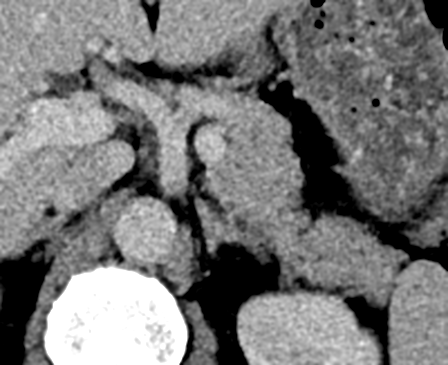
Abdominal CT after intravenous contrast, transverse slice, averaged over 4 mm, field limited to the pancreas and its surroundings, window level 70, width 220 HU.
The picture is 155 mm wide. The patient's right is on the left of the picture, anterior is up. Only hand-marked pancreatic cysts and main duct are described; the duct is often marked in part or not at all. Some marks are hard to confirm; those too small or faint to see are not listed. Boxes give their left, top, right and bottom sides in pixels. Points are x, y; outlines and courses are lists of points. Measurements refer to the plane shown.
Findings: The main pancreatic duct is cut across, about 2 mm wide. Main duct at (254, 137).
Summary: Main duct up to about 2 mm wide where seen.